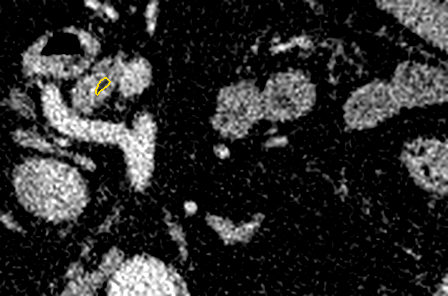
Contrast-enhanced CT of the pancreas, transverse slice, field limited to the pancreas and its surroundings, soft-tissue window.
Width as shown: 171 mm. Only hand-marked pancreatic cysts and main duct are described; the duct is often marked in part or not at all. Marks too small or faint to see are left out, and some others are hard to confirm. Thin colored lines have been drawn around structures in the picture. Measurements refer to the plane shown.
The structure outlined in yellow is the main pancreatic duct. No pancreatic cyst is seen on this slice. The main duct crosses this plane, about 3 mm wide.